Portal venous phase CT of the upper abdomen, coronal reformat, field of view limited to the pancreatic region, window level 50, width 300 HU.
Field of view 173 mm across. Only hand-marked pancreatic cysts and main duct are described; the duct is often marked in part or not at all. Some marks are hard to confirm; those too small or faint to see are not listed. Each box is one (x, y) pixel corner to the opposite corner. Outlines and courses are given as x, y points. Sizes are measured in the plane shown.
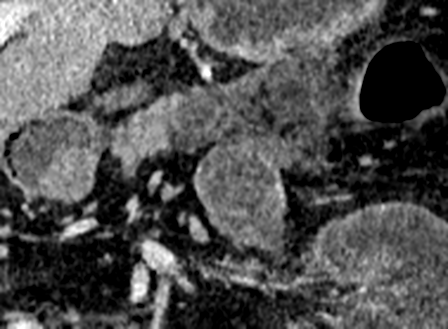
Description: This plane shows a cyst in the pancreas, about 22 x 16 mm. Its attenuation is about 15 HU. Position of the cyst: (174, 94) to (214, 149).
Impression: Pancreatic cyst, up to 22 mm.